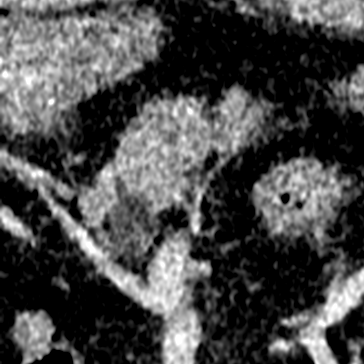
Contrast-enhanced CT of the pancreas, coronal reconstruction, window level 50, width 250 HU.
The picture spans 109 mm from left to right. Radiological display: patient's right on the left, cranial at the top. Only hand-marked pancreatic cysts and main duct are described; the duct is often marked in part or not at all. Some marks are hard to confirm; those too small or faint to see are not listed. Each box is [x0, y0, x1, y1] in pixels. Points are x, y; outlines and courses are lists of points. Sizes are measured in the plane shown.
- Cysts: There are two pancreatic cystic lesions in view. They are listed from left to right on the picture. The first measures about 23 x 15 mm. The second measures about 5 mm.
- Measurements: The attenuation of the first is about 10 HU.
- Position: Position of the first cyst: [103, 179, 154, 255]. Position of the second cyst: [168, 128, 178, 143].
- Impression: Two pancreatic cysts in this view.